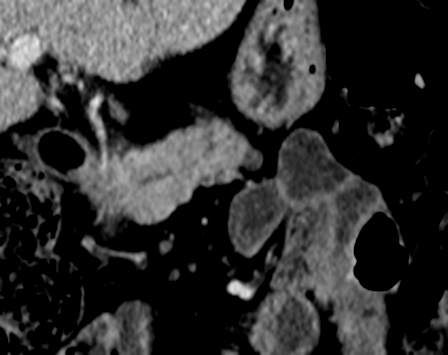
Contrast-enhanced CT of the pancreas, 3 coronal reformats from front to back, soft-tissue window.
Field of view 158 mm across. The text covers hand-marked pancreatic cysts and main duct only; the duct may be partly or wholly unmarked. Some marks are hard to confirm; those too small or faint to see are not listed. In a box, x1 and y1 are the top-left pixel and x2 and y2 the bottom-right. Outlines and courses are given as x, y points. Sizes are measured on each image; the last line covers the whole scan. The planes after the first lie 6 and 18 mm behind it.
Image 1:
The main duct can be followed for about 13 mm on this plane, about 3 mm in caliber. The main duct runs through 142,182 170,172.
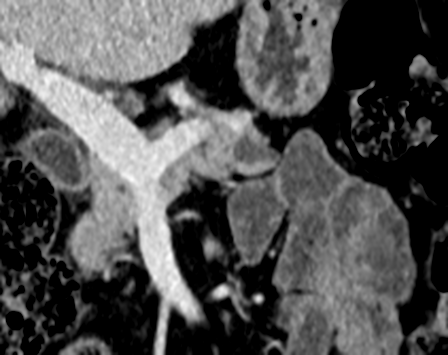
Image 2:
There is a pancreatic cystic lesion, measuring about 11 by 10 mm on this plane. The main duct is cut in two separate segments on this plane, about 2 mm in caliber. Outline of the cyst: 245,135 262,151 259,157 253,162 240,161 234,156 233,150 236,143. First duct segment at (120, 188). Second duct segment at (226, 148).
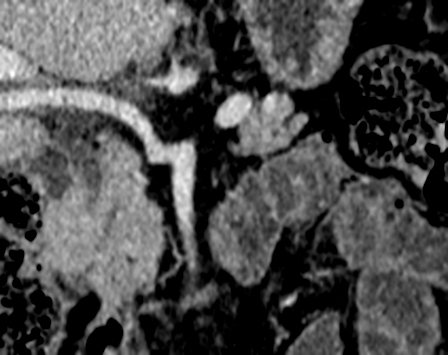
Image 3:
No pancreatic cyst is seen on this plane. The main duct is cut in two separate segments on this plane, about 3 mm in caliber. Position of the first duct segment: (89, 268). Course of the second duct segment: 106,232 114,209.
Summary: One cystic lesion in the pancreas, 15 mm. The main duct measures up to about 3 mm.